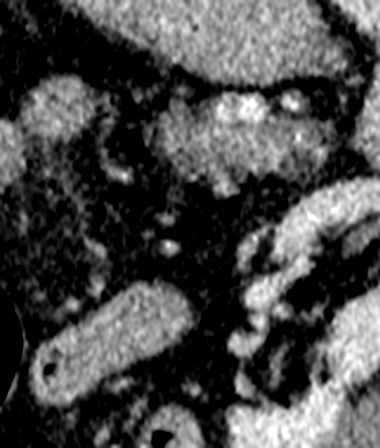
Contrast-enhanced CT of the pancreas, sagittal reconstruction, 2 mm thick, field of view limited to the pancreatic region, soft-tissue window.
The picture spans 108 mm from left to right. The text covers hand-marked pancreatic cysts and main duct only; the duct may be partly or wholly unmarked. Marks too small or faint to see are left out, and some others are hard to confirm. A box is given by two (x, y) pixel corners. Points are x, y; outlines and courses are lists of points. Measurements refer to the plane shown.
- Cysts: This plane shows two cysts in the pancreas. They are listed from left to right on the picture. The first measures about 16 by 7 mm. The second measures about 10 by 6 mm.
- Position: Position of the first cyst: (162, 97)-(216, 120). Second cyst at (283, 149)-(315, 171).
- Impression: Two cystic lesions of the pancreas on this image.